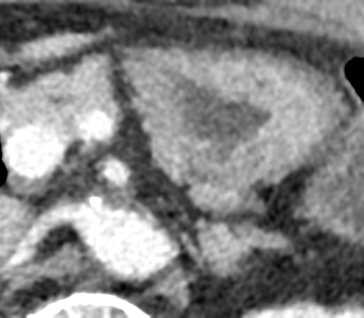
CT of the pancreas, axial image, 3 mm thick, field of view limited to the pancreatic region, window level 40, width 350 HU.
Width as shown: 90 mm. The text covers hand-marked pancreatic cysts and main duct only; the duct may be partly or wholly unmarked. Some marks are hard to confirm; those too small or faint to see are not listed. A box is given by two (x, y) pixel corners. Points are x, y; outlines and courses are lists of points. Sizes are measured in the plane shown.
On this image: A cyst is seen in the pancreas; it measures about 3 mm here. The main duct crosses this plane, about 2 mm in caliber. Position of the cyst: (227, 217). Main duct: (57, 99).
IMPRESSION: Cyst in the pancreas. Main pancreatic duct up to about 2 mm in this view.